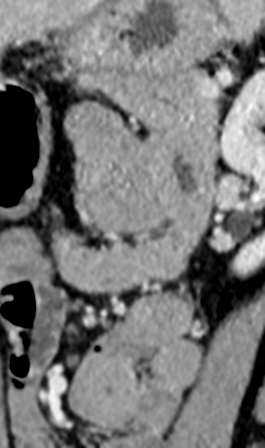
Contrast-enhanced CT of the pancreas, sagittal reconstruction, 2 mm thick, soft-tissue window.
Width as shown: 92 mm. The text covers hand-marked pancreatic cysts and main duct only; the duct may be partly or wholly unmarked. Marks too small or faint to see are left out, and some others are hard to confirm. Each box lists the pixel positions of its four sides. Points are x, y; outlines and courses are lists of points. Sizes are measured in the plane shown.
{"cysts": "There is a pancreatic cystic lesion, measuring about 14 x 6 mm on this plane.", "measurements": "It measures about 15 HU, against about 80 HU in the tissue around it.", "main duct": "The main duct can be followed for about 11 mm on this plane, about 3 mm in caliber.", "position": "Outline of the cyst: (176, 155) (180, 155) (189, 165) (189, 174) (195, 183) (195, 186) (188, 194) (183, 192) (177, 184) (177, 176) (173, 168) (173, 160). The main duct runs through (154, 95) (175, 107).", "impression": "Cystic lesion in the pancreas. Main duct up to about 3 mm wide where seen."}